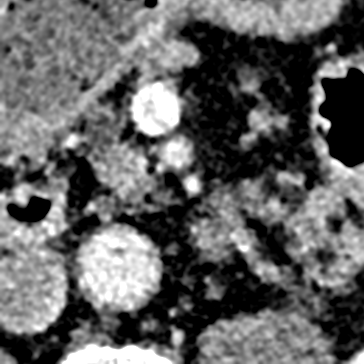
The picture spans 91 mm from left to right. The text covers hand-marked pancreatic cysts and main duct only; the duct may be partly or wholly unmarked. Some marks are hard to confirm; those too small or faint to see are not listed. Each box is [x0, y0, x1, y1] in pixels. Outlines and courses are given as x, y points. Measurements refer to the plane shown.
Portal venous CT of the pancreas, transverse slice, soft-tissue window.
There is a pancreatic cyst, measuring about 12 by 7 mm on this slice. It measures about 10 HU. Position of the cyst: [86, 117, 114, 161].